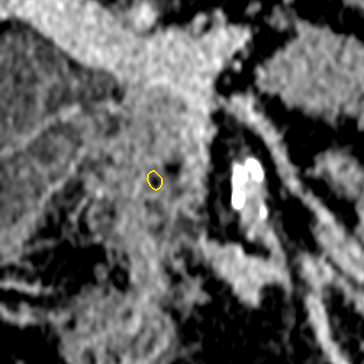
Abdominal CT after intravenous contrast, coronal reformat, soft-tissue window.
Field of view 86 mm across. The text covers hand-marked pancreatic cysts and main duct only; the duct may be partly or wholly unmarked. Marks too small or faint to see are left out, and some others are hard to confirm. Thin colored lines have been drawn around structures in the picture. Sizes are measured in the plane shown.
FINDINGS: The structure outlined in yellow is a cystic lesion of the pancreas. Pancreatic cystic lesion, about 4 mm in this plane.
Summary: Pancreatic cystic lesion, up to 4 mm.